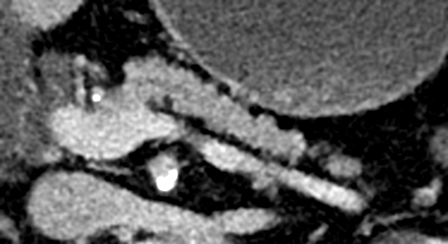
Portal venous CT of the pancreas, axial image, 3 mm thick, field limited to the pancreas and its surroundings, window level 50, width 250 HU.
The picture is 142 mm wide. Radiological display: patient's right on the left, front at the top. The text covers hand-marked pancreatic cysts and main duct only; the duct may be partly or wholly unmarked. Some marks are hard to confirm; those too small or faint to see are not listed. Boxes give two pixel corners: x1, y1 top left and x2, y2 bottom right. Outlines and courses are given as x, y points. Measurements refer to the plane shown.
On this image: The main pancreatic duct runs in this plane for about 15 mm, about 3 mm wide. Course of the main duct: 144,81 169,87 186,92.
IMPRESSION: Main pancreatic duct up to about 3 mm in this view.